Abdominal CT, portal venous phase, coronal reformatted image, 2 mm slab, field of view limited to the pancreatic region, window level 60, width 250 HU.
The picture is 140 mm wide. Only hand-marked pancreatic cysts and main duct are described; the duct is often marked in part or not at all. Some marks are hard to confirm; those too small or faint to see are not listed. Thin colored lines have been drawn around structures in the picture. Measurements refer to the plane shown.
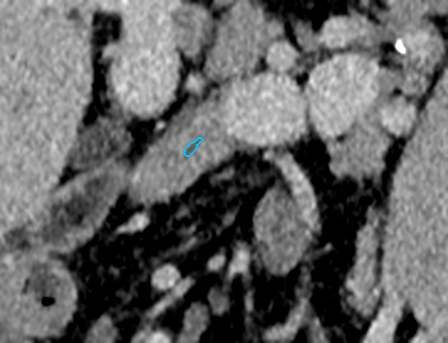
The blue outline marks the main pancreatic duct. The main duct crosses this plane, about 3 mm in diameter.